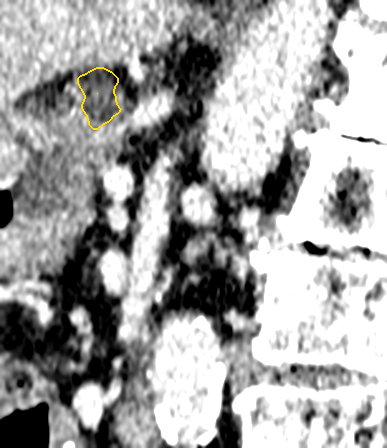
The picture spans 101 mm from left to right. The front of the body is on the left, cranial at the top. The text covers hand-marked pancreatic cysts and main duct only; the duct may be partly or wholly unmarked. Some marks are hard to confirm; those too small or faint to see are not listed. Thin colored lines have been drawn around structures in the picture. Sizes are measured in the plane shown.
Contrast-enhanced CT of the pancreas, sagittal reformatted image, field limited to the pancreas and its surroundings, window level 50, width 250 HU.
FINDINGS: The yellow outline marks a pancreatic cyst. This plane shows a cyst in the pancreas, about 16 x 10 mm. Its attenuation is about 20 HU.
IMPRESSION: Pancreatic cyst.